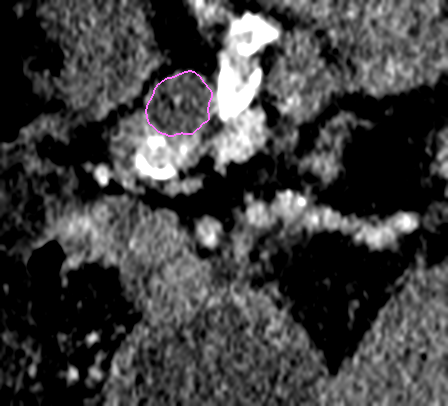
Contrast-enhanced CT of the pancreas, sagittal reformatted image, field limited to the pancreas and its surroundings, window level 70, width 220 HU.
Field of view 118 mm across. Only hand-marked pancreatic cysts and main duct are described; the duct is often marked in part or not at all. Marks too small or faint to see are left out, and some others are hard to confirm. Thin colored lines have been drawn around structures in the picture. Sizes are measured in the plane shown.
- Outlines: The pink outline marks a pancreatic cyst.
- Cysts: There is a pancreatic cyst, measuring about 18 x 16 mm on this plane.
- Measurements: Its attenuation is about 25 HU.
- Impression: Pancreatic cyst.